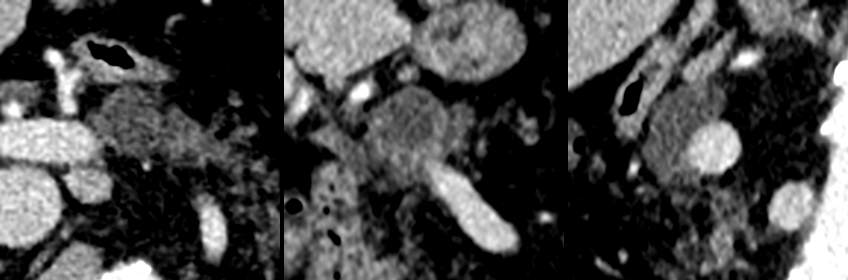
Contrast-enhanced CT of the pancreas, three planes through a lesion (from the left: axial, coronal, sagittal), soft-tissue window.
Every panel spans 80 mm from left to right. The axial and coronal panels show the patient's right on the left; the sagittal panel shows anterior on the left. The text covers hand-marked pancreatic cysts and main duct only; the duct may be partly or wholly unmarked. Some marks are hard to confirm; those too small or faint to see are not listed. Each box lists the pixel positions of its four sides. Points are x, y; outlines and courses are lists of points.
- Lesion: The three planes cross in a pancreatic cyst. Dimensions on these planes: 15 (transverse) x 21 (AP) x 23 (craniocaudal) mm. Its volume is about 3 mL. Its longest diameter on these planes runs obliquely and is about 27 mm.
- Measurements: It measures about 5 HU.
- Position: Cyst on the axial panel at left=103, top=89, right=155, bottom=154. Cyst on the coronal panel: left=387, top=84, right=438, bottom=151. Cyst on the sagittal panel at left=652, top=81, right=725, bottom=159.
- Impression: 27 mm cyst in the pancreas.